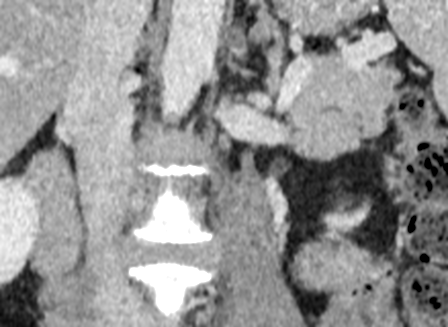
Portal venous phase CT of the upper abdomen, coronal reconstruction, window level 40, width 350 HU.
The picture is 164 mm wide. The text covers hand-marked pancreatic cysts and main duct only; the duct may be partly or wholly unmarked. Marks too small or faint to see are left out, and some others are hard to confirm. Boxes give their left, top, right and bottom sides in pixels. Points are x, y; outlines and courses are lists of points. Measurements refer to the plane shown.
On this image: This plane does not pass through a cyst. The main duct crosses this plane, about 3 mm in caliber. Main duct at (335, 108).
IMPRESSION: Main pancreatic duct up to about 3 mm in this view.